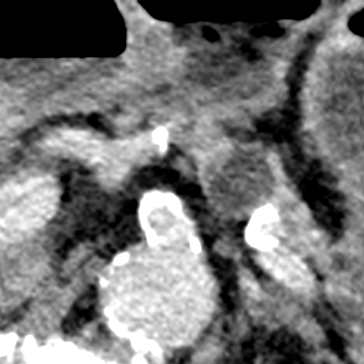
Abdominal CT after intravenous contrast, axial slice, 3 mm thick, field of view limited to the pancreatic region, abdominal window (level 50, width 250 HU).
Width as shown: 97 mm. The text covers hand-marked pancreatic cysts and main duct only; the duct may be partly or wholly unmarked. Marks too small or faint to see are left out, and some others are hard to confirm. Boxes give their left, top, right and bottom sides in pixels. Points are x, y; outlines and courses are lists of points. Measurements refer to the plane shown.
Description: Pancreatic cyst, about 20 by 18 mm in this plane. Its attenuation is about 15 HU. Cyst at left=207, top=147, right=275, bottom=216.
IMPRESSION: 20 mm cyst in the pancreas.